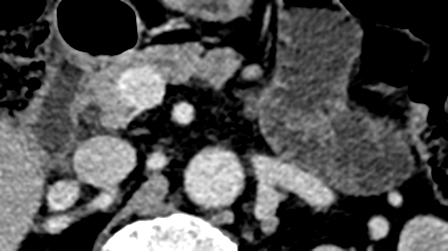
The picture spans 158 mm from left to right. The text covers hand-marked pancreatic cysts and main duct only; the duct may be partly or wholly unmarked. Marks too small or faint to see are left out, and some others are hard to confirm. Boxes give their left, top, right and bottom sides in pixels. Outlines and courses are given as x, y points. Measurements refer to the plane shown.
Portal venous phase CT of the upper abdomen, axial slice, field limited to the pancreas and its surroundings, soft-tissue window.
The main duct can be followed for about 8 mm on this slice, about 2 mm wide. The main duct runs through (158, 61) (172, 63).